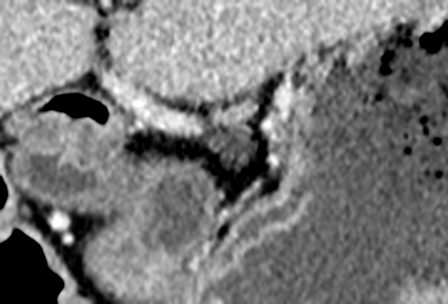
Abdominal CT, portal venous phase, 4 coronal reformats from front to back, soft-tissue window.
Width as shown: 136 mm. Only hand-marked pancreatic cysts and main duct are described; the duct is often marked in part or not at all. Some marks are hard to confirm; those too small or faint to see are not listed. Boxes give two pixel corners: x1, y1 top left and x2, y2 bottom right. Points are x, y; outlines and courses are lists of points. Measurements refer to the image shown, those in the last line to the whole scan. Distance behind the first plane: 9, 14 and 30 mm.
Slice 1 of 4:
Pancreatic cyst, about 12 by 9 mm in this plane. Outline of the cyst: 219,124 231,131 246,135 248,138 248,147 243,153 229,158 214,147 210,140 210,136 213,127.
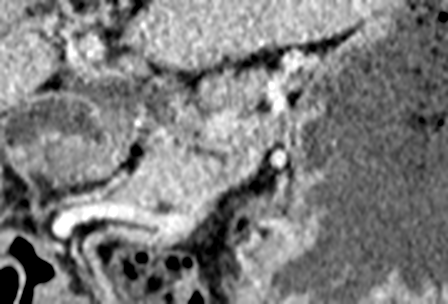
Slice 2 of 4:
The main duct is cut in two separate segments on this plane, about 3 mm in diameter. The first duct segment runs through 195,149 222,159. Course of the second duct segment: 239,155 257,133.
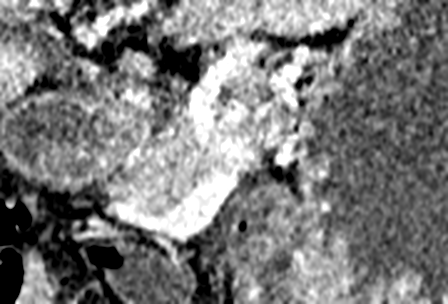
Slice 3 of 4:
This plane shows a cyst in the pancreas, about 4 mm. The main duct crosses this plane, about 2 mm in diameter. Cyst: (170, 161). Main duct at (266, 118).
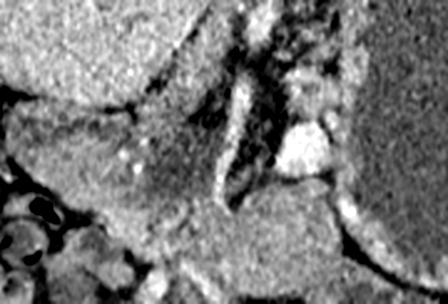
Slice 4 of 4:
There is a pancreatic cyst, measuring about 34 by 21 mm on this plane. It measures about 10 HU. The main pancreatic duct is cut across, about 3 mm wide. The edge of the cyst runs through 191,124 207,126 213,135 220,140 219,151 214,159 212,183 203,185 190,199 180,201 175,210 165,210 156,202 143,207 127,201 126,196 136,193 147,180 144,166 152,157 158,135. Position of the main duct: (309, 88).
IMPRESSION: The largest cyst measures up to 38 mm. Main pancreatic duct up to about 3 mm.